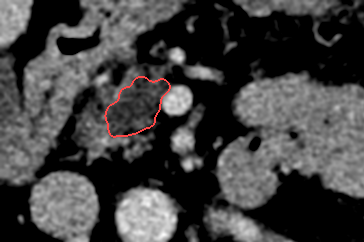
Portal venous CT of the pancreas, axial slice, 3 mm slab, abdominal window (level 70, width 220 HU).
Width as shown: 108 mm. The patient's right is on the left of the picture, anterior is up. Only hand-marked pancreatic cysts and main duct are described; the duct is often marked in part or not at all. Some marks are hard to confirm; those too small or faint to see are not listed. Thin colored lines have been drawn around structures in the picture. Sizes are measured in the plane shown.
FINDINGS: The red outline marks a pancreatic cyst. This slice shows a cyst in the pancreas, about 2.3 x 1.4 cm. Its attenuation is about 5 HU.
IMPRESSION: Cyst in the pancreas.